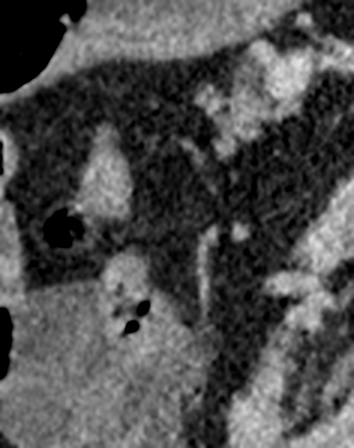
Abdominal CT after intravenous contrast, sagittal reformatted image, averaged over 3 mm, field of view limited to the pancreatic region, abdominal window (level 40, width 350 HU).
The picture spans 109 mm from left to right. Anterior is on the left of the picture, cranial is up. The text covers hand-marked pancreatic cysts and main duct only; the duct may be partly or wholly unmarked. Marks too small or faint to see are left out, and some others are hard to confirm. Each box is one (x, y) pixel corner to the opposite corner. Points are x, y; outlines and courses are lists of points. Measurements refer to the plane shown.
Findings: This plane shows a cyst in the pancreas, about 13 x 10 mm. Its attenuation is about 5 HU. Outline of the cyst: 247,61 259,63 262,83 267,92 266,96 256,97 234,90 233,79 235,72.
Conclusion: Cyst in the pancreas.